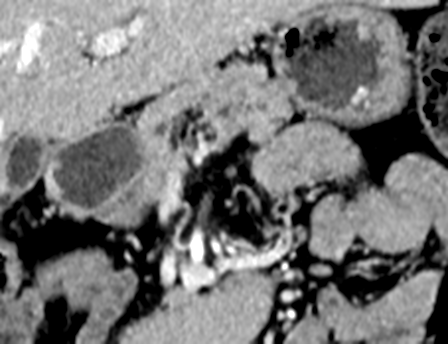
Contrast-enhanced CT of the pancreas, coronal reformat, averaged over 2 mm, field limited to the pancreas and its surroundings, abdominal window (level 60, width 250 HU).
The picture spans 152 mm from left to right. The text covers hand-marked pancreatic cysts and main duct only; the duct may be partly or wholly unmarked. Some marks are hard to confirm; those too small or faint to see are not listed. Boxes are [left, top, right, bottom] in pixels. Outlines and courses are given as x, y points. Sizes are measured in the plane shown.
This plane does not pass through a cyst. The main duct is cut in two separate segments on this plane, about 3 mm in caliber. First duct segment: (160, 129). Second duct segment: (262, 106).